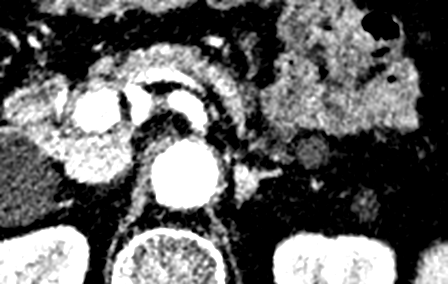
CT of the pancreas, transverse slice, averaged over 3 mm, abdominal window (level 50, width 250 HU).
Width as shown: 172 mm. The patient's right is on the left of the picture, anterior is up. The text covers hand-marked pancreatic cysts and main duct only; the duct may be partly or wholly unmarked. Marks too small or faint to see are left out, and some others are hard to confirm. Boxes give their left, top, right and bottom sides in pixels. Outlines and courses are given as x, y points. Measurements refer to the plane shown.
A cystic lesion is seen in the pancreas; it measures about 14 x 13 mm here. Its attenuation is about 10 HU. Cyst at left=297, top=137, right=330, bottom=168.